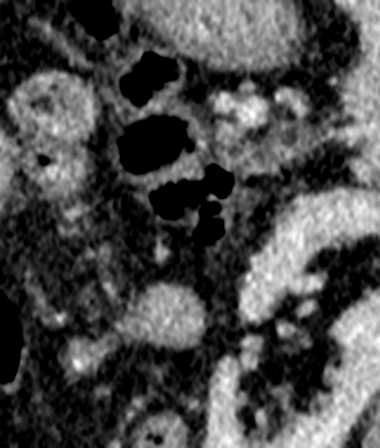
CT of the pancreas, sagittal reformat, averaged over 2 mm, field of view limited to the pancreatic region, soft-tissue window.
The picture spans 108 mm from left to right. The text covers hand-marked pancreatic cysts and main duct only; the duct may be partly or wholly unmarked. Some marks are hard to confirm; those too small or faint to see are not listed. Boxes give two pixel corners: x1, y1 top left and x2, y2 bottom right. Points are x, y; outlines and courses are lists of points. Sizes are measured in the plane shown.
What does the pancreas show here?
There is a pancreatic cystic lesion, measuring about 6 by 4 mm on this plane. Cyst at x1=282 y1=127 x2=300 y2=145.